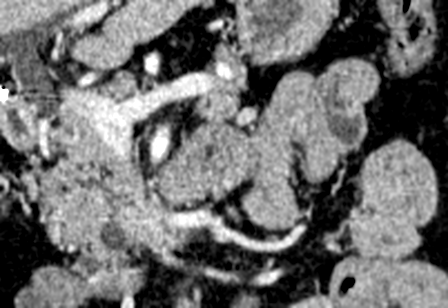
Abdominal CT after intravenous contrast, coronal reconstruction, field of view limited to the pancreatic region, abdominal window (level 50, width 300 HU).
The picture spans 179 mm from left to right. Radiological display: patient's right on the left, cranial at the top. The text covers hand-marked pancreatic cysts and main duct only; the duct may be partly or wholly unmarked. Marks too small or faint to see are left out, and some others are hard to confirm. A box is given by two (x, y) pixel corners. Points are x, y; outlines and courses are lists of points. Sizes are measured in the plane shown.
On this image: Pancreatic cystic lesion, about 13 x 10 mm in this plane. It measures about 15 HU. The main duct is cut in two separate segments on this plane, about 3 mm in caliber. Cyst at (100, 221)-(126, 250). Position of the first duct segment: (82, 133). Second duct segment: (230, 94).
Impression: Cystic lesion in the pancreas. Main pancreatic duct up to about 3 mm in this view.